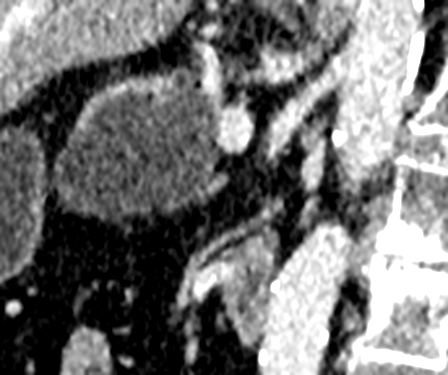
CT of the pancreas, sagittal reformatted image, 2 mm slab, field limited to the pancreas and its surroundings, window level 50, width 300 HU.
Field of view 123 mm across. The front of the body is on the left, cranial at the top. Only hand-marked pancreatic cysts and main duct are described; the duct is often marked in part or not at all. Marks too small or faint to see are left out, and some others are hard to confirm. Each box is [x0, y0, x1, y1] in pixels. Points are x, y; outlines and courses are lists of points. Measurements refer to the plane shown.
FINDINGS: Pancreatic cystic lesion, about 4.9 x 3.5 cm in this plane. It measures about 5 HU. Outline of the cyst: 172,88 204,95 217,121 216,142 221,152 210,165 211,176 198,197 175,207 154,207 144,214 112,220 71,209 56,176 78,133 90,123 105,100 120,98 131,89 138,94 149,93 161,103 165,92.
Impression: 49 mm cystic lesion in the pancreas.